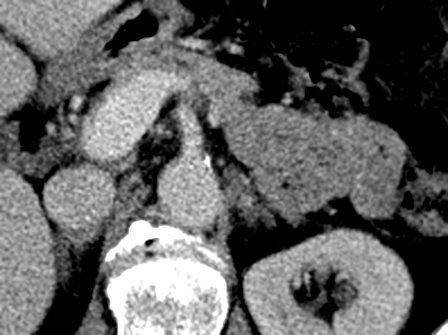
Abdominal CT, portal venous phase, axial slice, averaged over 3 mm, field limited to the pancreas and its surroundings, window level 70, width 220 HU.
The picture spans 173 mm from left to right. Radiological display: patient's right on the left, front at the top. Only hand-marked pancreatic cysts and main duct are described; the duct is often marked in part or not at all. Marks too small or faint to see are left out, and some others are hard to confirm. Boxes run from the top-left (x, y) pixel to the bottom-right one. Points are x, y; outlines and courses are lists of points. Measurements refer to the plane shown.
Findings: No pancreatic cyst is seen on this slice. The main pancreatic duct is cut across, about 3 mm wide. Main duct: (180, 63).
Impression: Main pancreatic duct up to about 3 mm in this view.